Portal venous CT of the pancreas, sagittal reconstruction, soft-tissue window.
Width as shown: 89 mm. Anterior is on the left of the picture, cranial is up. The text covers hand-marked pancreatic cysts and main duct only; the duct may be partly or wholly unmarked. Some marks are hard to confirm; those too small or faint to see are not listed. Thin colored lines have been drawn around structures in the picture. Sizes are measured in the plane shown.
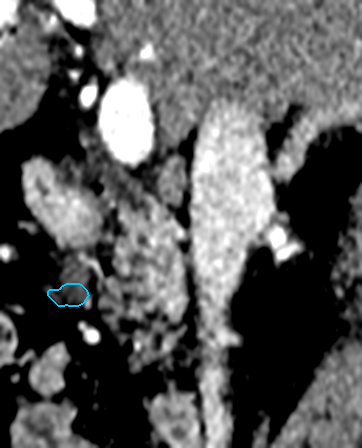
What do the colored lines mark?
The structure outlined in blue is a cystic lesion of the pancreas. A cystic lesion is seen in the pancreas; it measures about 10 x 5 mm here.